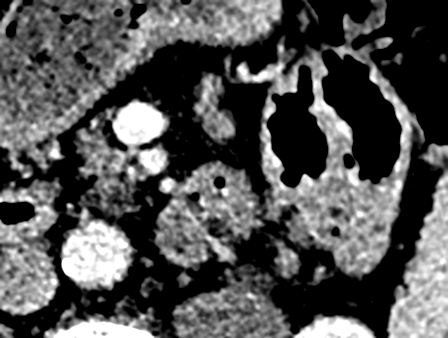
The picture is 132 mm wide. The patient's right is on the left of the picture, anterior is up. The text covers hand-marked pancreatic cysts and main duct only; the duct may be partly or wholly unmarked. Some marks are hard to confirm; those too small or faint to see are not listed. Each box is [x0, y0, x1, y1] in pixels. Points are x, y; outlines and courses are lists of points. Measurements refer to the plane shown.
Abdominal CT, portal venous phase, transverse slice, field limited to the pancreas and its surroundings, abdominal window (level 70, width 220 HU).
There is a pancreatic cystic lesion, measuring about 9 x 6 mm on this slice. Outline of the cyst: 130,184 134,185 138,190 138,194 135,198 122,205 117,205 110,200 109,196 116,188 122,188.